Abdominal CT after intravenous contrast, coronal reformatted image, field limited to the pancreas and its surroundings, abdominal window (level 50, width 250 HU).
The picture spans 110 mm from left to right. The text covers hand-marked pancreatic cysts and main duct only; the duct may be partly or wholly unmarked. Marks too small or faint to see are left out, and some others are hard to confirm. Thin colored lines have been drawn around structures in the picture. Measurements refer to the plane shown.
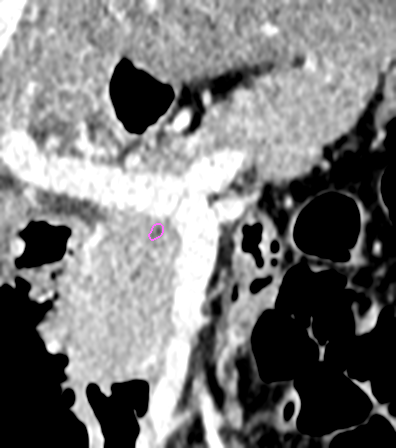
On this image: The pink outline marks the main pancreatic duct. No pancreatic cyst is seen on this plane. The main duct crosses this plane, about 3 mm in diameter.
IMPRESSION: Main duct up to about 3 mm wide where seen.